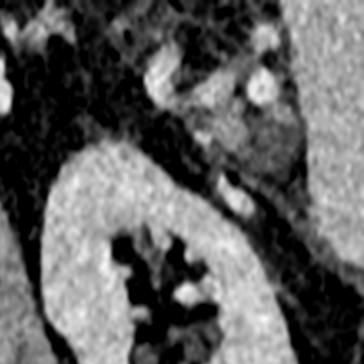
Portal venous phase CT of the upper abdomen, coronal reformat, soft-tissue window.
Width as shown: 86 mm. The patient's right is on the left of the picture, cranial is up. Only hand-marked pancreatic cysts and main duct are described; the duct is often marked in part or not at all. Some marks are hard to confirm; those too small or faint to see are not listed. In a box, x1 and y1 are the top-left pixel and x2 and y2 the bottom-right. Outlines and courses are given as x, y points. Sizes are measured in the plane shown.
- Cysts: A cystic lesion is seen in the pancreas; it measures about 14 x 12 mm here.
- Measurements: Its attenuation is about 5 HU.
- Position: Position of the cyst: x1=244 y1=118 x2=289 y2=174.
- Impression: Cystic lesion in the pancreas.